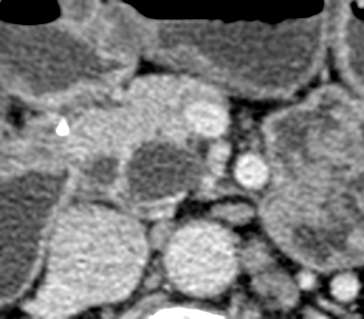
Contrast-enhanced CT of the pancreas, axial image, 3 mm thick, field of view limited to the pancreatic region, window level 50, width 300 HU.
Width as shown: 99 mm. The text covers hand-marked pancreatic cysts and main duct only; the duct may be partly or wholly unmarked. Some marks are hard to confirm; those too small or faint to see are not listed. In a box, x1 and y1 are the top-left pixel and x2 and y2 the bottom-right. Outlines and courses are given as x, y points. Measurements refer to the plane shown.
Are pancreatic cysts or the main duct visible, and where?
A cystic lesion is seen in the pancreas; it measures about 20 x 17 mm here. Its attenuation is about 10 HU; the surrounding tissue measures about 75 HU. The edge of the cyst runs through 144,142 168,142 189,153 194,168 185,188 170,196 154,200 140,199 129,193 125,176 126,168 133,151.